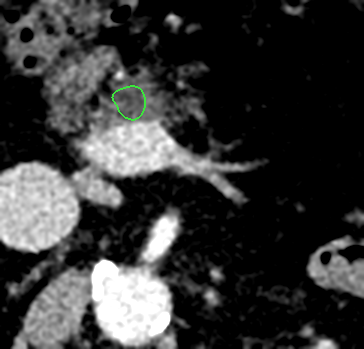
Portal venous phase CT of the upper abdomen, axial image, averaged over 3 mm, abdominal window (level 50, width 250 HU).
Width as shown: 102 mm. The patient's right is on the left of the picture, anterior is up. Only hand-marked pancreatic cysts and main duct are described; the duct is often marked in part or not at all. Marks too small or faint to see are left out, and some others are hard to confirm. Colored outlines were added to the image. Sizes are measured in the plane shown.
- Outlines: The green outline marks a pancreatic cyst.
- Cysts: There is a pancreatic cyst, measuring about 10 by 8 mm on this slice.
- Impression: Pancreatic cyst.